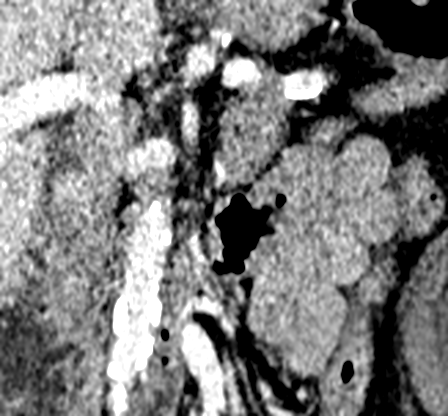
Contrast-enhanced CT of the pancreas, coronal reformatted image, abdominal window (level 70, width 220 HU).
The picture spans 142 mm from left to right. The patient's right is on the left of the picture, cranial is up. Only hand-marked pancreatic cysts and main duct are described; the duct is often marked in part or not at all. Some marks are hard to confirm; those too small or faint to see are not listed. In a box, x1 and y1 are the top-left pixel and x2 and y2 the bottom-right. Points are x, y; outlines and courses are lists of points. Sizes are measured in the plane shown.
- Cysts: Pancreatic cyst, about 4 mm in this plane.
- Position: Cyst at (236, 128).
- Impression: 4 mm cyst in the pancreas.